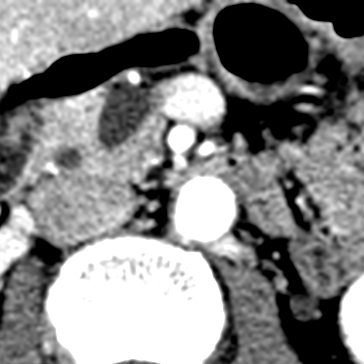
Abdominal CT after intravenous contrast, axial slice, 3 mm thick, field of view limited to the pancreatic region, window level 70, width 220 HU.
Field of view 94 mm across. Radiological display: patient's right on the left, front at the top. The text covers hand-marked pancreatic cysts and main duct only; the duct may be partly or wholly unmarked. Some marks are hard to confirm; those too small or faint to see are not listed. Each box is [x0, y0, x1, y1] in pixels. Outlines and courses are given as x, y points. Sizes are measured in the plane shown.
Description: This slice shows a cyst in the pancreas, about 1.9 x 1.2 cm. It measures about 15 HU, against about 110 HU in the tissue around it. The distance from it to the main pancreatic duct is about 8 mm. The main duct crosses this plane, about 3 mm in caliber. The edge of the cyst runs through 122,84 145,87 153,96 154,103 149,115 135,131 123,142 109,149 104,147 98,138 98,120 108,95. Main duct: (66, 157).
Impression: Pancreatic cyst. Main pancreatic duct up to about 3 mm in this view.